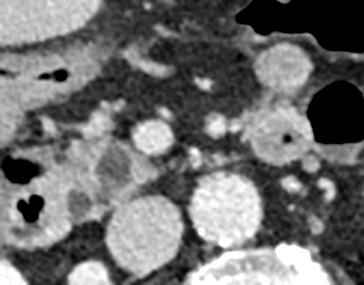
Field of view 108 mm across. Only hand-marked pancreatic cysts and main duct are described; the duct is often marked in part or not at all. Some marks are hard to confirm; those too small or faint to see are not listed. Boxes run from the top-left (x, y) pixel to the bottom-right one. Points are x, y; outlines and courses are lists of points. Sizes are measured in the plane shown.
CT of the pancreas, axial slice, field limited to the pancreas and its surroundings, abdominal window (level 40, width 350 HU).
{"cysts": "This slice shows a cyst in the pancreas, about 13 by 11 mm.", "measurements": "Its attenuation is about 5 HU; the surrounding tissue measures about 90 HU.", "position": "Cyst: (95, 148) to (130, 189).", "impression": "Cyst in the pancreas."}